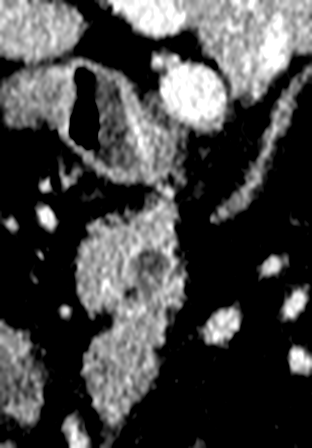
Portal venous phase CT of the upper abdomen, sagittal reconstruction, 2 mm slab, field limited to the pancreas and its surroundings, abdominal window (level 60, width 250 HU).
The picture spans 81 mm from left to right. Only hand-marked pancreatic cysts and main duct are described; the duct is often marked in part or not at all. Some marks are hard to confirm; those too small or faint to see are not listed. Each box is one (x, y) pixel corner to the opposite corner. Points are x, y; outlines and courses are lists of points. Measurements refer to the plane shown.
On this image: A cystic lesion is seen in the pancreas; it measures about 12 by 7 mm here. Its attenuation is about 20 HU. The edge of the cyst runs through 144,256 155,257 162,262 163,266 152,281 153,296 150,298 136,298 132,292 140,281 134,270 134,263.
IMPRESSION: 12 mm cystic lesion in the pancreas.